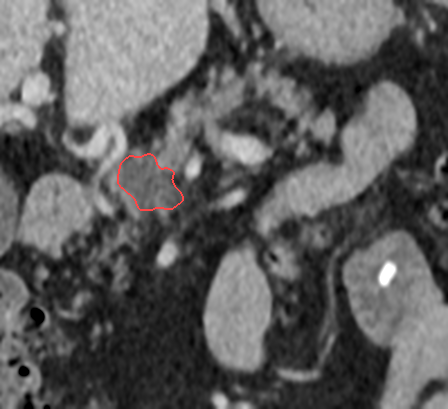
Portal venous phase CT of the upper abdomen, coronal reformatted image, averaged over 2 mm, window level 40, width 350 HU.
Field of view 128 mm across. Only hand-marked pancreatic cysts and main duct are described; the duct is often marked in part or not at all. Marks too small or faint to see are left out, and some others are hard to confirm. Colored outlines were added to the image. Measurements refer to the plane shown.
On this image: The red outline marks a pancreatic cyst. A cyst is seen in the pancreas; it measures about 20 by 14 mm here. Its attenuation is about 10 HU.
Conclusion: Cyst in the pancreas.